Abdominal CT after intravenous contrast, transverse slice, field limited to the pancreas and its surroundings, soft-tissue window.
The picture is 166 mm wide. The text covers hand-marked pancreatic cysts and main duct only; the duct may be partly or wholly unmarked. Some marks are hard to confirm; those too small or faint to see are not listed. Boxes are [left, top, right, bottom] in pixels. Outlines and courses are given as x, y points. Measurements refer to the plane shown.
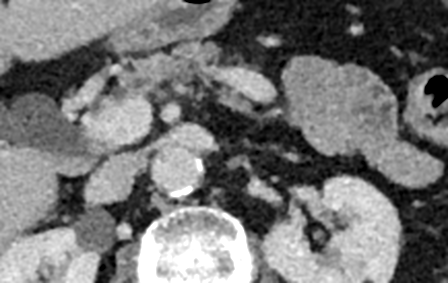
On this image: This slice does not pass through a cyst. The main pancreatic duct is cut across, about 4 mm wide. Position of the main duct: (139, 82).
Conclusion: Main pancreatic duct up to about 4 mm in this view.